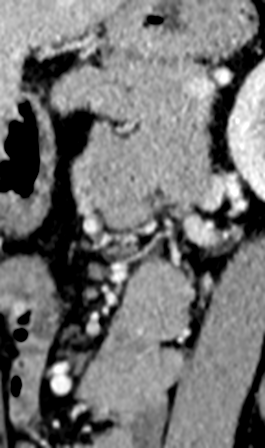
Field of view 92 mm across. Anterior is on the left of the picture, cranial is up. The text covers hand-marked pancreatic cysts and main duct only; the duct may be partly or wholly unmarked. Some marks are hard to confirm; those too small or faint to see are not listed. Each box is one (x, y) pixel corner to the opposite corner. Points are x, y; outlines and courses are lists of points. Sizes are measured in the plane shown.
Portal venous phase CT of the upper abdomen, sagittal reconstruction, 2 mm slab, field of view limited to the pancreatic region, window level 50, width 250 HU.
The main pancreatic duct is cut across, about 3 mm in caliber. Main duct at (128, 89).